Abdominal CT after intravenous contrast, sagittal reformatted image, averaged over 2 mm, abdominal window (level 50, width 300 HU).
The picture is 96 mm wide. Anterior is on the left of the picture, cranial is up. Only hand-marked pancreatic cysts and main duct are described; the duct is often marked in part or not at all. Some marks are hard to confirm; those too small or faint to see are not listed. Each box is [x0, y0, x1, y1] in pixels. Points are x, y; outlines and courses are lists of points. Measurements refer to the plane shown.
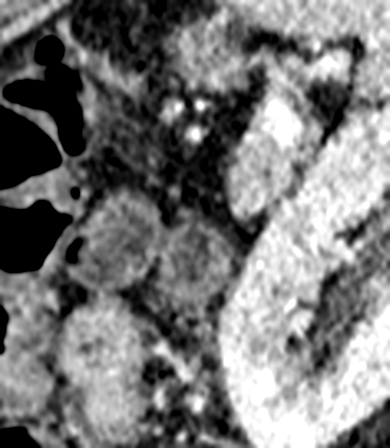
No pancreatic cyst is seen on this plane. The main pancreatic duct is cut across, about 3 mm in diameter. Main duct: (265, 176).